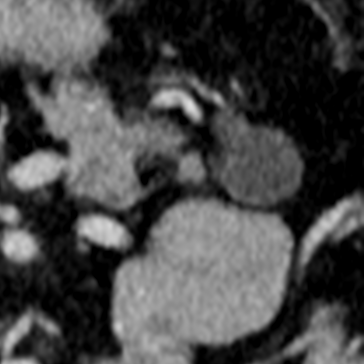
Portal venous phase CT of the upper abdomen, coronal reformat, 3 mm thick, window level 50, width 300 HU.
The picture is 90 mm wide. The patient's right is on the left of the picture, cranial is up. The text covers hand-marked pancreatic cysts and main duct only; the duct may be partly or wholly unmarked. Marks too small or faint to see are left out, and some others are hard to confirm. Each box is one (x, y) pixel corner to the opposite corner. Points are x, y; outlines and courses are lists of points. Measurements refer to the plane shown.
Findings: There is a pancreatic cyst, measuring about 2.1 x 1.9 cm on this plane. It measures about -5 HU. Outline of the cyst: 254,130 263,130 286,147 295,150 303,164 302,183 294,194 286,200 249,205 238,199 220,181 218,166 223,158 224,151 248,139 250,133.
Conclusion: Cyst in the pancreas.